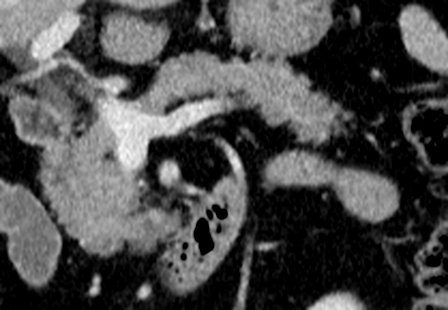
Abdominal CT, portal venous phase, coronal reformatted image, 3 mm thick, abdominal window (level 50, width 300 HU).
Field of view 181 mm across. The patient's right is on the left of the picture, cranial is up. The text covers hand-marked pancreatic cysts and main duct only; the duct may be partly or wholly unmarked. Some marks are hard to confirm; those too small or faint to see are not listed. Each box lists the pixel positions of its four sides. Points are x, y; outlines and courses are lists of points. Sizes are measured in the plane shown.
FINDINGS: Pancreatic cystic lesion, about 7 by 6 mm in this plane. Cyst at left=101, top=149, right=116, bottom=163.
IMPRESSION: Pancreatic cystic lesion.